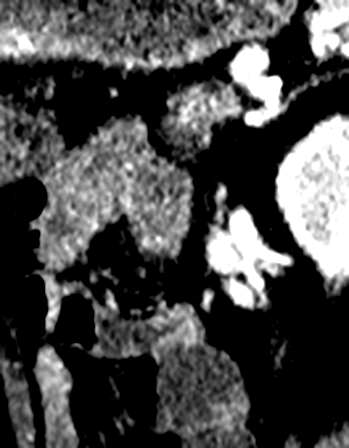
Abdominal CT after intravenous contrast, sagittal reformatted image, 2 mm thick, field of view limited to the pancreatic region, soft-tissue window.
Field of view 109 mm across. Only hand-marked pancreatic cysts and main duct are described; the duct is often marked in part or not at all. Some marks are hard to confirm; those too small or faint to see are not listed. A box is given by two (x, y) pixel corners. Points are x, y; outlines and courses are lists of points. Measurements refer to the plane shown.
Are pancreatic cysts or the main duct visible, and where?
Pancreatic cyst, about 1.6 x 1.0 cm in this plane. Its attenuation is about 10 HU. The edge of the cyst runs through (178, 132) (191, 133) (200, 138) (201, 146) (197, 152) (197, 156) (200, 160) (200, 165) (198, 167) (193, 168) (176, 158) (163, 143) (161, 135).